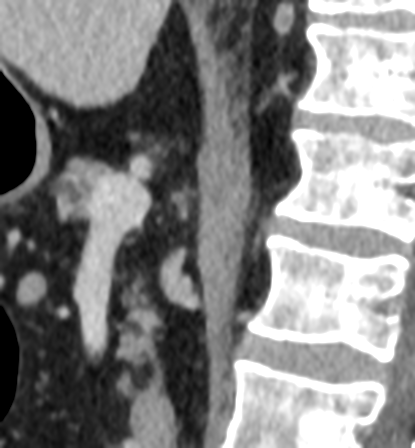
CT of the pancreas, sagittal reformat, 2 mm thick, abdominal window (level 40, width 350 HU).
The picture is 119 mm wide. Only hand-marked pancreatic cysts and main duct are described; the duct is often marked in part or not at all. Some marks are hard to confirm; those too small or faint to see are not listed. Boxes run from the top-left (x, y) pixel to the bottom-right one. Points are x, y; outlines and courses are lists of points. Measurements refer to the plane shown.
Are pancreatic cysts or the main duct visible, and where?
Pancreatic cyst, about 9 x 5 mm in this plane. The main pancreatic duct is cut across, about 2 mm in caliber. The edge of the cyst runs through 59,179 72,183 78,191 79,198 74,205 54,190 54,184. Position of the main duct: (85, 188).